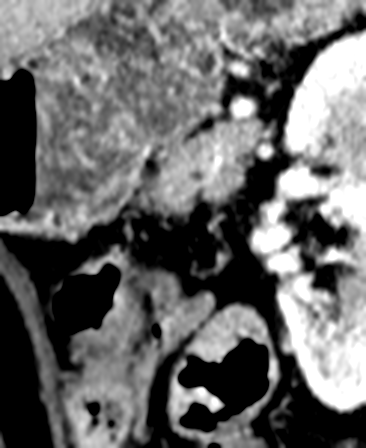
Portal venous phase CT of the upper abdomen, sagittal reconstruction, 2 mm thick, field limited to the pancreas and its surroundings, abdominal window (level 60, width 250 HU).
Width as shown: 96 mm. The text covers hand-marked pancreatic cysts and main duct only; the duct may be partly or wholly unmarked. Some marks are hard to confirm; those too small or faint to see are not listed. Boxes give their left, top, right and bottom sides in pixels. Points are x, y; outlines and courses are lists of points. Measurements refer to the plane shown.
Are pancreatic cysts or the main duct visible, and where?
This plane does not pass through a cyst. The main duct crosses this plane, about 2 mm wide. Main duct at (196, 175).